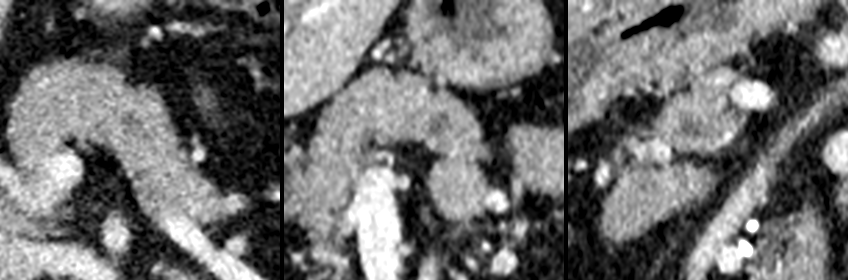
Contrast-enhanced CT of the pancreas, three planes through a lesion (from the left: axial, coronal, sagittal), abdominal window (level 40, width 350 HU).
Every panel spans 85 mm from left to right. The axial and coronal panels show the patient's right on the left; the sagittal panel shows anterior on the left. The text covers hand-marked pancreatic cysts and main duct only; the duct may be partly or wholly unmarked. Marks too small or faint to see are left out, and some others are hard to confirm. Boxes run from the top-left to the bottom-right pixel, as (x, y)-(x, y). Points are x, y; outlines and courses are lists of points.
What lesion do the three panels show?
Pancreatic cystic lesion, seen in three planes. Dimensions on these planes: 5 (transverse) x 4 (AP) x 6 (craniocaudal) mm. Cyst on the axial panel at (122, 113)-(139, 124). Cyst on the coronal panel at (430, 115)-(447, 133). Cyst on the sagittal panel at (682, 117)-(692, 133).